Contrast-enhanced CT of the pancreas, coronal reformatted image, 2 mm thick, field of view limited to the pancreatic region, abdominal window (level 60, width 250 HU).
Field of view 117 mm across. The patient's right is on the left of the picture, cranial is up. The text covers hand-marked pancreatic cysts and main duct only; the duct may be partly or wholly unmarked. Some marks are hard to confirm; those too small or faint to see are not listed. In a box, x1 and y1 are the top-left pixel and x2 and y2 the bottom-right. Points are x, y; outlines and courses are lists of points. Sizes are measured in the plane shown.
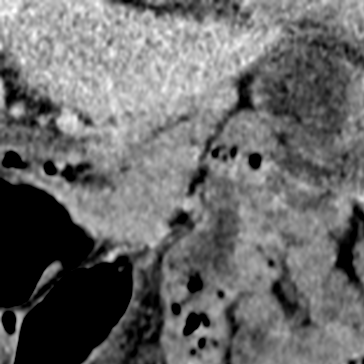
This plane shows a cyst in the pancreas, about 5 mm. The main duct can be followed for about 14 mm on this plane, about 3 mm wide. Position of the cyst: (125, 167). The main duct runs through 154,134 185,118.